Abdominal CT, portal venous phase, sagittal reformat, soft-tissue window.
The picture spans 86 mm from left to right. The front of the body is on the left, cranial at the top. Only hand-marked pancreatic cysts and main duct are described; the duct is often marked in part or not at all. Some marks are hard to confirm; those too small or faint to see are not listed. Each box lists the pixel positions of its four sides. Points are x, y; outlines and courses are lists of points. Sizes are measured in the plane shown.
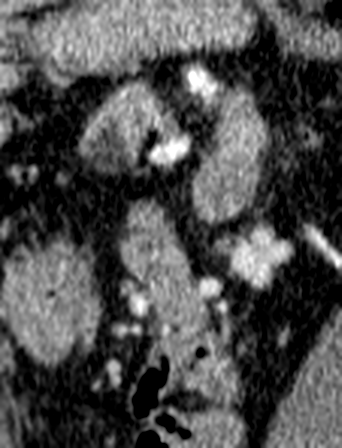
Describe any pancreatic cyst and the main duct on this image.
A cyst is seen in the pancreas; it measures about 10 by 9 mm here. It measures about -5 HU. It lies less than 1 mm from the main pancreatic duct on this image. The main duct crosses this plane, about 3 mm in diameter. Outline of the cyst: (103, 128) (113, 129) (123, 138) (127, 148) (125, 158) (111, 164) (103, 164) (94, 161) (89, 156) (89, 149) (96, 140) (99, 131). Main duct at (114, 123).